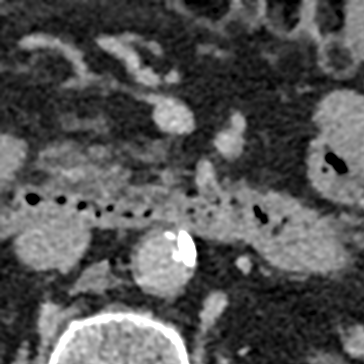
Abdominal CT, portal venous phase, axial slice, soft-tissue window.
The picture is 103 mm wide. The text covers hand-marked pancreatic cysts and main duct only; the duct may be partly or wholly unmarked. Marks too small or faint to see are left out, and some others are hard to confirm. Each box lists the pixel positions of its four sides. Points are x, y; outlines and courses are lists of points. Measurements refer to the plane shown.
{"cysts": "A cystic lesion is seen in the pancreas; it measures about 8 by 7 mm here.", "position": "The edge of the cyst runs through (154, 138) (163, 140) (168, 147) (168, 155) (163, 160) (146, 160) (140, 153) (142, 148).", "impression": "Pancreatic cystic lesion."}